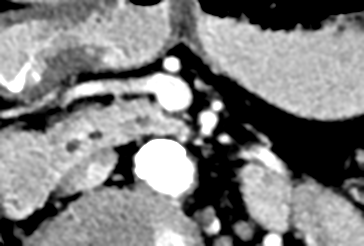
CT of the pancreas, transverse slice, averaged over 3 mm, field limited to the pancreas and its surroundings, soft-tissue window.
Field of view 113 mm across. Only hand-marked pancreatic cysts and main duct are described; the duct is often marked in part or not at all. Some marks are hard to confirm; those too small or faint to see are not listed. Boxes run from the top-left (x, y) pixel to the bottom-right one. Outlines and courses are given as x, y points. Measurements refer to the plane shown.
This slice shows a cystic lesion in the pancreas, about 4 mm. The main duct crosses this plane, about 3 mm wide. Cyst: (140, 120). Main duct: (94, 135).